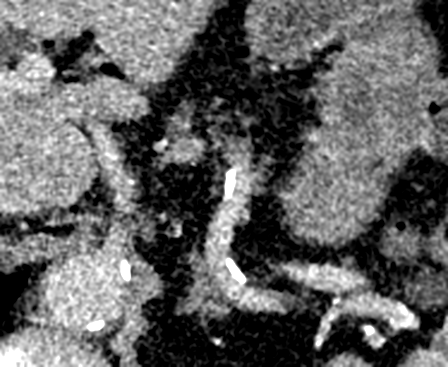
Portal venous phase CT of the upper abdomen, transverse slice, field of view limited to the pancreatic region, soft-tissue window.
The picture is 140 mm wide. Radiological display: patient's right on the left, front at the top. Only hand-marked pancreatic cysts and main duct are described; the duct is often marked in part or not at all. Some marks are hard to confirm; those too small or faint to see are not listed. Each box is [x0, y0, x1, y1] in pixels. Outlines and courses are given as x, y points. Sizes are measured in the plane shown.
{"cysts": "This slice shows a cyst in the pancreas, about 11 x 9 mm. It is cut off by the edge of the picture.", "measurements": "It measures about 5 HU.", "position": "The edge of the cyst runs through 429,270 437,272 447,281 447,300 440,303 432,302 423,295 420,283.", "impression": "Cyst in the pancreas."}